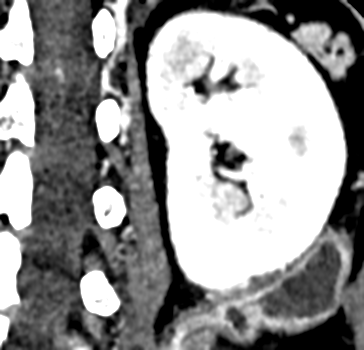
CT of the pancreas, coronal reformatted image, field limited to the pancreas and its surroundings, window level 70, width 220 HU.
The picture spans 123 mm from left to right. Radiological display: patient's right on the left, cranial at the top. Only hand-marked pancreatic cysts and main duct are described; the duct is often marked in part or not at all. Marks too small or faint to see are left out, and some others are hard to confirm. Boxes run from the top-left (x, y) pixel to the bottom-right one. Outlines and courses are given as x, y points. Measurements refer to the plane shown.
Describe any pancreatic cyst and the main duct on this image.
A cystic lesion is seen in the pancreas; it measures about 4 mm here. Cyst: (339, 53).